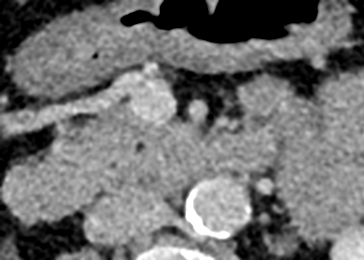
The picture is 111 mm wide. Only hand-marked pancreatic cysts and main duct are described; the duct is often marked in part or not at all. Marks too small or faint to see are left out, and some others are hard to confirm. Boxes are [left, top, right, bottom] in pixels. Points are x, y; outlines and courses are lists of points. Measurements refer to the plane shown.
CT of the pancreas, axial slice, 3 mm slab, field of view limited to the pancreatic region, window level 50, width 300 HU.
Pancreatic cyst, about 3 mm in this plane. Cyst: (140, 147).